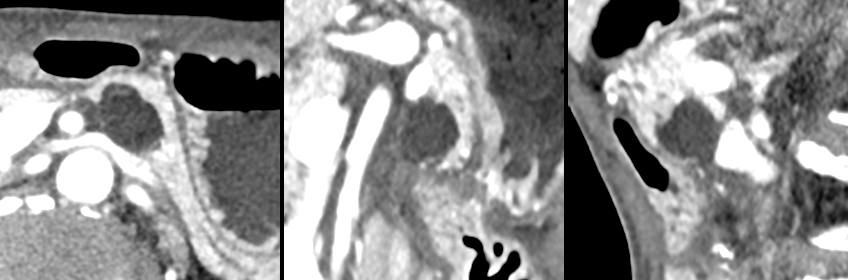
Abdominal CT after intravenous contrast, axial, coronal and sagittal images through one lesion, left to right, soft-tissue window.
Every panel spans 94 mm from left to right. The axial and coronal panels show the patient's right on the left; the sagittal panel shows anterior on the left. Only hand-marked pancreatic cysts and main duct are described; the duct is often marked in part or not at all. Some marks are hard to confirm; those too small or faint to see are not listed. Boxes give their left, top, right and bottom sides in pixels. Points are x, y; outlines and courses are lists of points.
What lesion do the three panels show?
Pancreatic cystic lesion, seen in three planes. Here it spans about 21 mm from side to side, 24 mm from front to back and 26 mm from top to bottom. Its attenuation is about 15 HU; the surrounding tissue measures about 145 HU. The main pancreatic duct is visible on the axial and sagittal panels, about 2 mm in diameter. At its closest the lesion is about 5 mm from the main duct. The edge of the cyst on the axial panel runs through (114, 83) (132, 87) (156, 110) (162, 126) (162, 134) (156, 146) (153, 146) (140, 154) (135, 154) (115, 143) (107, 135) (105, 123) (99, 112) (100, 100) (105, 87). Outline of the cyst on the coronal panel: (428, 93) (436, 102) (443, 103) (448, 107) (457, 125) (458, 136) (454, 146) (442, 156) (426, 157) (413, 164) (410, 164) (404, 159) (396, 139) (406, 123) (404, 115) (409, 107) (414, 105) (421, 97). The edge of the cyst on the sagittal panel runs through (687, 93) (691, 93) (698, 102) (706, 107) (722, 127) (713, 154) (712, 162) (707, 169) (703, 168) (693, 157) (675, 153) (662, 147) (655, 133) (656, 129) (670, 117) (672, 111) (685, 98).